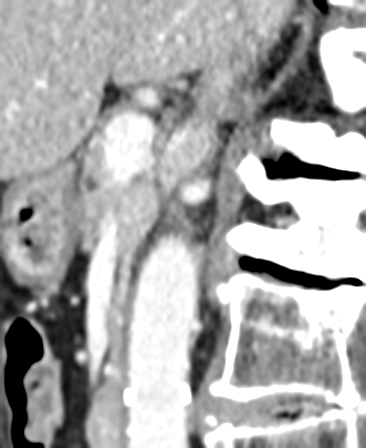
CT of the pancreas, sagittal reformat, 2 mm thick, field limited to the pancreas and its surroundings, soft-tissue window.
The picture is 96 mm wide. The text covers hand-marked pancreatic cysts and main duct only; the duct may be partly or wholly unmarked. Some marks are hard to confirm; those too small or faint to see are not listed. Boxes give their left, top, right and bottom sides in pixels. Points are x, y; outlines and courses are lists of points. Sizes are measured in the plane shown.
{"cysts": "No pancreatic cyst is seen on this plane.", "main duct": "The main duct crosses this plane, about 2 mm in diameter.", "position": "Position of the main duct: (92, 185).", "impression": "Main duct up to about 2 mm wide where seen."}